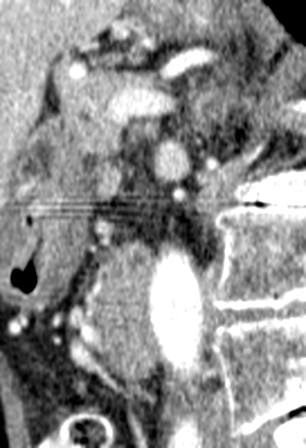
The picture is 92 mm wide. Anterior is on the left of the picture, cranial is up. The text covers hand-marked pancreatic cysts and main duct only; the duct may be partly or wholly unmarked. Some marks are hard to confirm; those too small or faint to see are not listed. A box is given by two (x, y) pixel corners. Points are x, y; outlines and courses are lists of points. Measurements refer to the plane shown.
Portal venous CT of the pancreas, sagittal reformatted image, 2 mm thick, soft-tissue window.
No pancreatic cyst is seen on this plane. The main duct crosses this plane, about 3 mm in caliber. Position of the main duct: (86, 118).